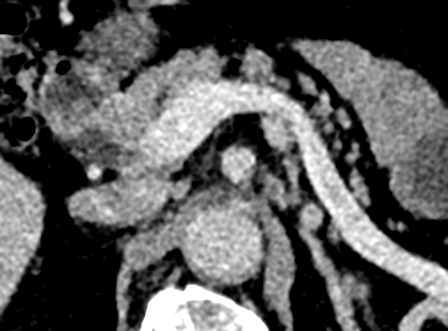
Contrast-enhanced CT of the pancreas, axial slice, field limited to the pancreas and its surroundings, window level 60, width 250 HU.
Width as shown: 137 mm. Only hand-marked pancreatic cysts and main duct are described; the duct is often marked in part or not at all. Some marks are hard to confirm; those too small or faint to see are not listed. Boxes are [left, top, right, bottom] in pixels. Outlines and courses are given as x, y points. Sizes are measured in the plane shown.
This slice does not pass through a cyst. The main pancreatic duct is cut across, about 3 mm wide. Main duct: (164, 95).